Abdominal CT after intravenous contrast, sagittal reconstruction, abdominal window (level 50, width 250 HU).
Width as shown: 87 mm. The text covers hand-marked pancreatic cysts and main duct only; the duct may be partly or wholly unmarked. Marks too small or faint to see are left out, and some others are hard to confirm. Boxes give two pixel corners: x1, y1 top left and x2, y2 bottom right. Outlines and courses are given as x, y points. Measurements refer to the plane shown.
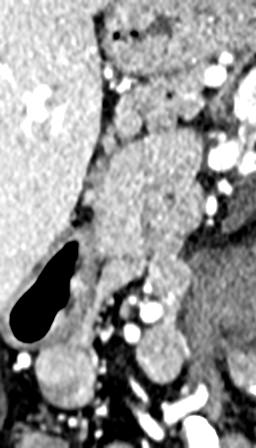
There is a pancreatic cyst, measuring about 4 mm on this plane. Position of the cyst: (169, 96).